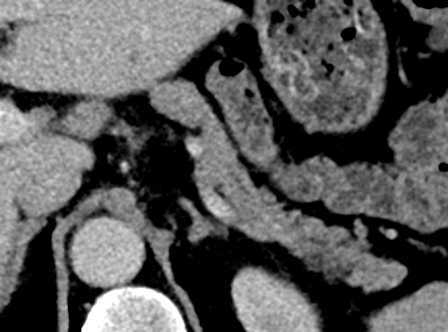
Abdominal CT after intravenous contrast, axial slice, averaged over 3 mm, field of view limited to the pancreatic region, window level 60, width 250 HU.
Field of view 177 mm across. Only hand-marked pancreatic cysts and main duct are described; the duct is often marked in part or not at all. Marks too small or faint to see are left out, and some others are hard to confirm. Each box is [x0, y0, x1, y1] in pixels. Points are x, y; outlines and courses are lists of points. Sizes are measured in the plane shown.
The main pancreatic duct runs in this plane for about 11 mm, about 3 mm in caliber. Course of the main duct: 232,174 245,191.